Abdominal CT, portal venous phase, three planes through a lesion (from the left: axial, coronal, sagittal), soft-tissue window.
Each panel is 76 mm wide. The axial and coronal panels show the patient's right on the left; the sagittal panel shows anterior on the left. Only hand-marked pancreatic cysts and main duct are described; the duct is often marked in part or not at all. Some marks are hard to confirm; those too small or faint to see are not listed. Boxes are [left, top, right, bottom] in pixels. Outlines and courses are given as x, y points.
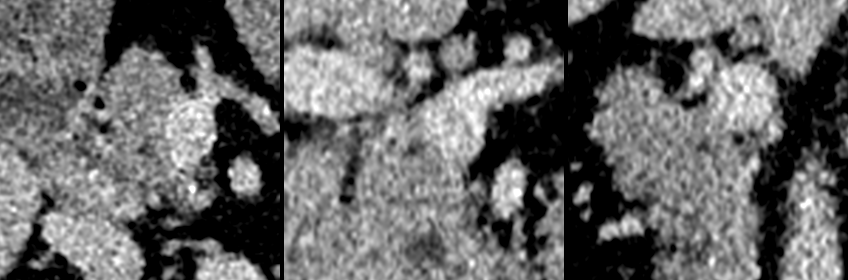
Pancreatic cyst, seen in three planes. Dimensions on these planes: 6 (transverse) x 5 (AP) x 5 (craniocaudal) mm. The panels also cut one other cyst. Cyst on the axial panel: [137, 142, 158, 160]. Cyst on the coronal panel: [405, 139, 423, 156]. Cyst on the sagittal panel: [695, 135, 710, 153].